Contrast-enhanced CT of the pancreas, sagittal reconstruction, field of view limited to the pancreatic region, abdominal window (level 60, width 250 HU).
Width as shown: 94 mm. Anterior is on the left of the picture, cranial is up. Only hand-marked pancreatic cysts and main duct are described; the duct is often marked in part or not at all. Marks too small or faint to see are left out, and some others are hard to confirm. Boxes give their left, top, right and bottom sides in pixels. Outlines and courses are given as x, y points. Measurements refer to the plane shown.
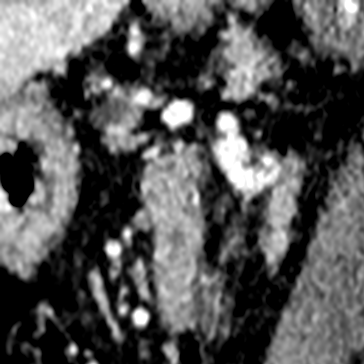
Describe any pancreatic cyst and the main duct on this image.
Pancreatic cyst, about 11 by 6 mm in this plane. It measures about 20 HU. Outline of the cyst: (115, 98) (120, 98) (127, 102) (127, 107) (120, 120) (102, 127) (95, 126) (89, 117) (92, 110) (105, 101).